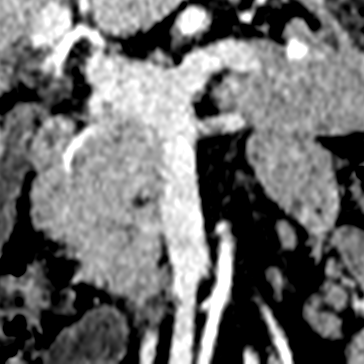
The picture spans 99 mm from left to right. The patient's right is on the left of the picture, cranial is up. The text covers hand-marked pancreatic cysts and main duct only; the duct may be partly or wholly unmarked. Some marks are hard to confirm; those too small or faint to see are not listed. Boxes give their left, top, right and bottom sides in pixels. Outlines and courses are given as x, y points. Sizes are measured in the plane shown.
Contrast-enhanced CT of the pancreas, coronal reformat, field limited to the pancreas and its surroundings, window level 70, width 220 HU.
- Cysts: A cystic lesion is seen in the pancreas; it measures about 4 mm here.
- Main duct: The main pancreatic duct is cut across, about 2 mm in diameter.
- Position: Position of the cyst: (139, 201). Main duct: (308, 91).
- Impression: Pancreatic cystic lesion, up to 4 mm. Main duct up to about 2 mm wide where seen.